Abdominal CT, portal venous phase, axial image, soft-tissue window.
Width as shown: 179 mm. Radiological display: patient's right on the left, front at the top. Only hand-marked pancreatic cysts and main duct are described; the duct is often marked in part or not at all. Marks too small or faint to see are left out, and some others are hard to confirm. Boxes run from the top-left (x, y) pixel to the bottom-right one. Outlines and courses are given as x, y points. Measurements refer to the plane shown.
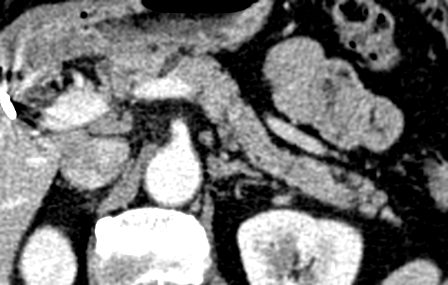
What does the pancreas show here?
This slice shows a cystic lesion in the pancreas, about 9 by 6 mm. The main pancreatic duct meets this plane in two places, about 3 mm in diameter. Outline of the cyst: 175,52 180,57 179,61 175,67 170,71 166,72 164,70 165,57. First duct segment at (130, 72). Position of the second duct segment: (232, 100).